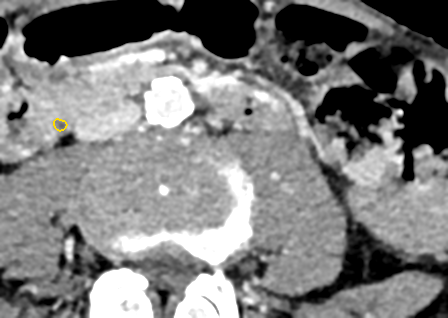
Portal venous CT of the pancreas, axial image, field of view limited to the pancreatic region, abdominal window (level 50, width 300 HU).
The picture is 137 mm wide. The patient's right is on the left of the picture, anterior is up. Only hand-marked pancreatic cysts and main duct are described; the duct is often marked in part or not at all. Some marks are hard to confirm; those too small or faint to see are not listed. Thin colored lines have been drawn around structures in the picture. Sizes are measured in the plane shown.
The structure outlined in yellow is the main pancreatic duct. No pancreatic cyst is seen on this slice. The main pancreatic duct is cut across, about 2 mm wide.